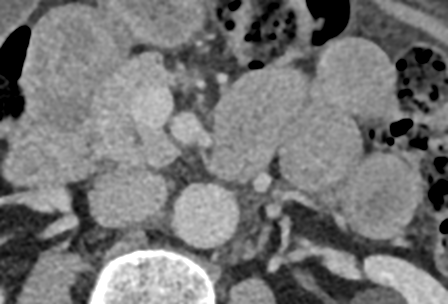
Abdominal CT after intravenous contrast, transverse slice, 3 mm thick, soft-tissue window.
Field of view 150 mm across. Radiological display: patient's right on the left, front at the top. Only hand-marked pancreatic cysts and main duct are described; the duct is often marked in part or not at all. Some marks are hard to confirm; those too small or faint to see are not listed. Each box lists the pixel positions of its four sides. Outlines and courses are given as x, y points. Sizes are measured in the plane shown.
No pancreatic cyst is seen on this slice. The main pancreatic duct is cut across, about 3 mm wide. Main duct: (138, 141).